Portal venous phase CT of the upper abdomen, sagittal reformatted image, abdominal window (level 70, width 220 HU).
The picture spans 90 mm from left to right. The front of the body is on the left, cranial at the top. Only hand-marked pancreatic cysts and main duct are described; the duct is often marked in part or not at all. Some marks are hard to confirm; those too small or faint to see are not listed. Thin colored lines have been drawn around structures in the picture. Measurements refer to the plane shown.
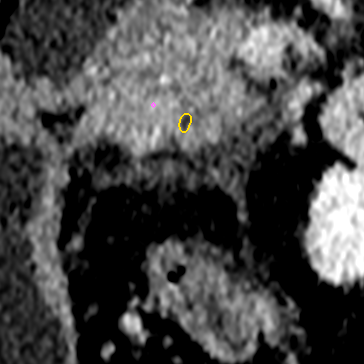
{"outlines": "The yellow outline marks a pancreatic cyst.", "cysts": "Pancreatic cystic lesion, about 4 mm in this plane.", "impression": "Pancreatic cystic lesion, up to 4 mm."}